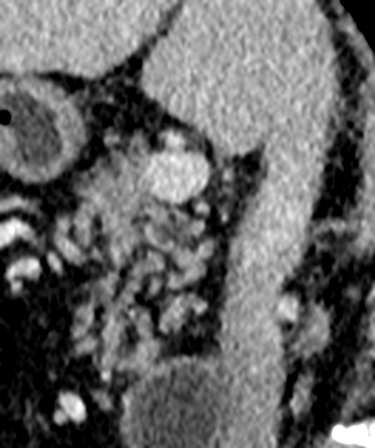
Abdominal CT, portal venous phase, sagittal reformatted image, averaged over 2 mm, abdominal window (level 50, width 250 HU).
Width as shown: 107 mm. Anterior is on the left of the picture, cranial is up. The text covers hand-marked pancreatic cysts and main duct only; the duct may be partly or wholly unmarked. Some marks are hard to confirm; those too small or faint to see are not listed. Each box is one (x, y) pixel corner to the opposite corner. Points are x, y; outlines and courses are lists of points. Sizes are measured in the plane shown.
This plane shows a cyst in the pancreas, about 11 by 7 mm. Position of the cyst: (156, 223) to (190, 249).